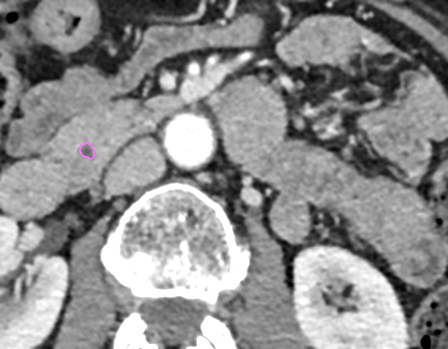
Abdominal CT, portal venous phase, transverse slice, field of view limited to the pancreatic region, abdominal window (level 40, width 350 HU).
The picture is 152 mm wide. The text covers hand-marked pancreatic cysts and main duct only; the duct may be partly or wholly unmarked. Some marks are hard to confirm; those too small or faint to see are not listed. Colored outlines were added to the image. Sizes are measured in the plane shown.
Description: The pink outline marks the main pancreatic duct. This slice does not pass through a cyst. The main duct crosses this plane, about 4 mm in diameter.
Summary: Main pancreatic duct up to about 4 mm in this view.